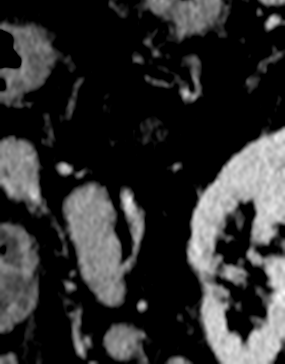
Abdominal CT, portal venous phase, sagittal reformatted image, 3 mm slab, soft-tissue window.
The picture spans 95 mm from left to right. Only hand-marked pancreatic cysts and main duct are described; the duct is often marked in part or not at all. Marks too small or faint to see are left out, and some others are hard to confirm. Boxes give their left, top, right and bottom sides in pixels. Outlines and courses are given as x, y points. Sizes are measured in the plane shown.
Description: There is a pancreatic cystic lesion, measuring about 10 by 4 mm on this plane. The edge of the cyst runs through (156, 132) (164, 133) (167, 139) (160, 143) (153, 143) (147, 139) (137, 139) (149, 138).
Impression: Cystic lesion in the pancreas.